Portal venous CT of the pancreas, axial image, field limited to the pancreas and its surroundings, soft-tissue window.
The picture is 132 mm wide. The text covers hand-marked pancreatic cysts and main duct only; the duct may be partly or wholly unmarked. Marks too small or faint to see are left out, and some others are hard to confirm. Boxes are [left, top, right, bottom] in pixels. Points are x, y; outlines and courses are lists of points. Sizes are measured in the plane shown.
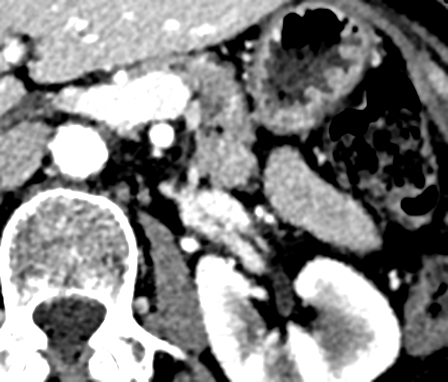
Findings: No pancreatic cyst is seen on this slice. The main pancreatic duct is cut across, about 2 mm wide. Main duct: (180, 66).
IMPRESSION: Main pancreatic duct up to about 2 mm in this view.